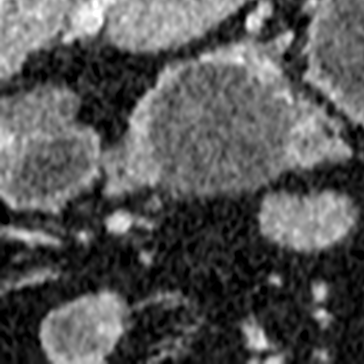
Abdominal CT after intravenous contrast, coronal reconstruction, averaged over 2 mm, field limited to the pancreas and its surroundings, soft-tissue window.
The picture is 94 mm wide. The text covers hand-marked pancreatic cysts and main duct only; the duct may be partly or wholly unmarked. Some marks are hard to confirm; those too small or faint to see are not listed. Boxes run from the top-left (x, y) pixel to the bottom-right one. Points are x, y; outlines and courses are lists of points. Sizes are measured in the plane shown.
A cyst is seen in the pancreas; it measures about 38 x 35 mm here. It measures about 5 HU. Position of the cyst: (148, 62) to (291, 193).